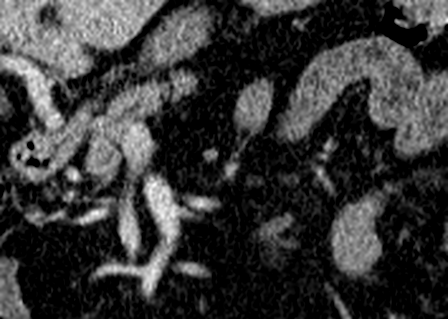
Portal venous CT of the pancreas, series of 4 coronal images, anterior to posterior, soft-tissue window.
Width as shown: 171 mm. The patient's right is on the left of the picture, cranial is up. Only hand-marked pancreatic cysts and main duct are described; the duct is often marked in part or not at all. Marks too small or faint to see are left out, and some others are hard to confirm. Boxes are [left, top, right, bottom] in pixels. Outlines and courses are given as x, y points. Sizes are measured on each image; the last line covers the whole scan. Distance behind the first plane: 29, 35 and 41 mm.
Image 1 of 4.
No pancreatic cyst is seen on this plane. The main duct crosses this plane, about 2 mm wide. Main duct: (129, 109).
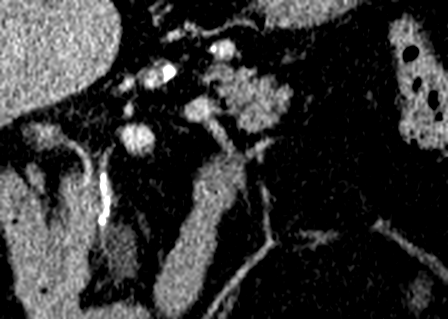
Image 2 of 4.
A cystic lesion is seen in the pancreas; it measures about 26 by 16 mm here. Outline of the cyst: 117,223 130,224 132,226 137,234 137,242 141,250 137,257 139,267 135,276 131,279 125,279 117,289 114,289 106,278 107,267 105,263 105,257 99,247 105,237 103,231.
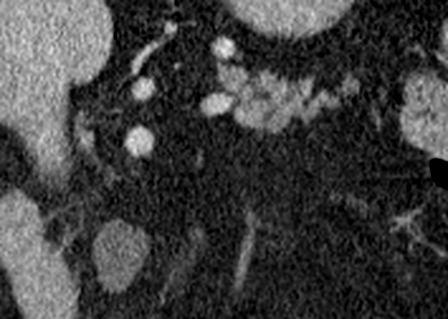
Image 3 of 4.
A cystic lesion is seen in the pancreas; it measures about 30 x 22 mm here. Outline of the cyst: 115,217 120,218 126,223 145,231 149,236 150,247 148,258 128,287 119,295 110,295 102,289 101,284 98,280 99,273 91,250 93,247 93,241 99,233 101,227 107,220.
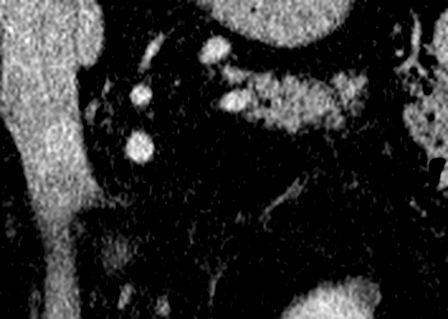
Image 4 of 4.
This plane shows a cystic lesion in the pancreas, about 1.6 x 1.5 cm. The edge of the cyst runs through 107,235 125,236 128,240 135,242 139,247 139,252 135,257 135,262 128,264 122,270 119,270 112,275 103,265 103,257 101,252 101,247 104,244 102,239.
Conclusion: Pancreatic cystic lesion, up to 31 mm.